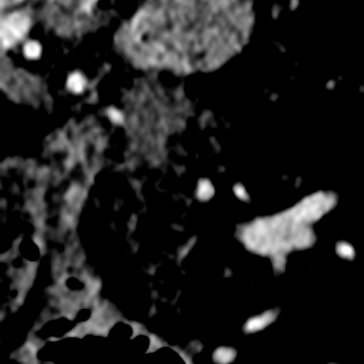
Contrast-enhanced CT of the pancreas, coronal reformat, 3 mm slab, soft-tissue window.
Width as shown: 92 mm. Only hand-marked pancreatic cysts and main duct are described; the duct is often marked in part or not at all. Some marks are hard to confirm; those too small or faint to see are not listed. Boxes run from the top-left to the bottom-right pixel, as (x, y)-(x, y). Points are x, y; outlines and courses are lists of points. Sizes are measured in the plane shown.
On this image: A cyst is seen in the pancreas; it measures about 16 x 9 mm here. Outline of the cyst: (146, 80) (152, 80) (157, 86) (153, 98) (159, 117) (159, 131) (152, 138) (138, 142) (129, 132) (130, 125) (125, 118) (124, 108) (125, 105) (138, 103) (143, 98) (144, 94) (135, 90).
Conclusion: Cyst in the pancreas.